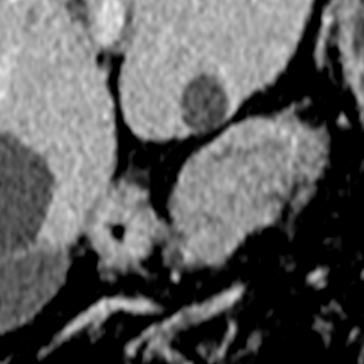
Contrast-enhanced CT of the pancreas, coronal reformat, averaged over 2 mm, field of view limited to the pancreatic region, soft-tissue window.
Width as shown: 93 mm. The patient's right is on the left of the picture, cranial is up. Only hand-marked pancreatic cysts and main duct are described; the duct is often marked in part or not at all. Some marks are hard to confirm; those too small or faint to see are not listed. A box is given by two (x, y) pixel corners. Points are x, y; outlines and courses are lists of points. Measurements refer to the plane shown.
Pancreatic cystic lesion, about 11 by 7 mm in this plane. A 20 mm stretch of the main pancreatic duct lies in the plane, about 3 mm wide. Cyst: (157, 228)-(185, 267). The main duct runs through (218, 158) (252, 151) (278, 146).